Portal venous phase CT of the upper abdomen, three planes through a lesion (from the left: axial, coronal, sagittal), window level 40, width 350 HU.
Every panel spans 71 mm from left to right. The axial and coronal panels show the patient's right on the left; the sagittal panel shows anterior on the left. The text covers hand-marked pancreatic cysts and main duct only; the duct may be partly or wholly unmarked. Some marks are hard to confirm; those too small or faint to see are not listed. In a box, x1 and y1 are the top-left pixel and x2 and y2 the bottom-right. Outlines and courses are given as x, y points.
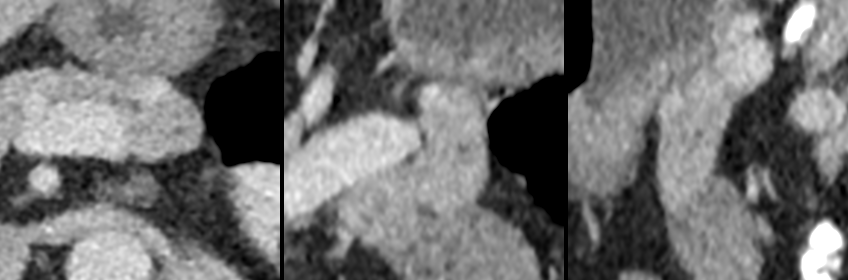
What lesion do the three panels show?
Pancreatic cyst, seen in three planes. Here it spans about 3 mm from side to side, 3 mm from front to back and 3 mm from top to bottom. Cyst on the axial panel: (178, 130). Position of the cyst on the coronal panel: (462, 149). Position of the cyst on the sagittal panel: (698, 133).